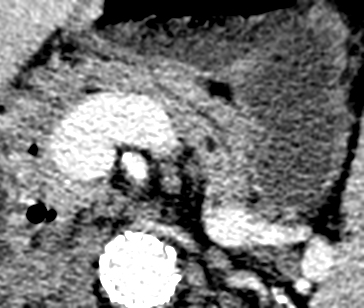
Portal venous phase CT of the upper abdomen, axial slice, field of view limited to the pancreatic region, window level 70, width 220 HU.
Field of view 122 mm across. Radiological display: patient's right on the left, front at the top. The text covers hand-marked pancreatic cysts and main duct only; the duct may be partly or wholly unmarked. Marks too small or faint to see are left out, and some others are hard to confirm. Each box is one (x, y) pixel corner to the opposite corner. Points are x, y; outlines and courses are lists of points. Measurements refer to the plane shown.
Pancreatic cystic lesion, about 6 x 4 mm in this plane. A 35 mm stretch of the main pancreatic duct lies in the plane, about 3 mm wide. Position of the cyst: (205, 136) to (215, 151). The main duct runs through 159,86 180,100 196,109 217,126 227,148.